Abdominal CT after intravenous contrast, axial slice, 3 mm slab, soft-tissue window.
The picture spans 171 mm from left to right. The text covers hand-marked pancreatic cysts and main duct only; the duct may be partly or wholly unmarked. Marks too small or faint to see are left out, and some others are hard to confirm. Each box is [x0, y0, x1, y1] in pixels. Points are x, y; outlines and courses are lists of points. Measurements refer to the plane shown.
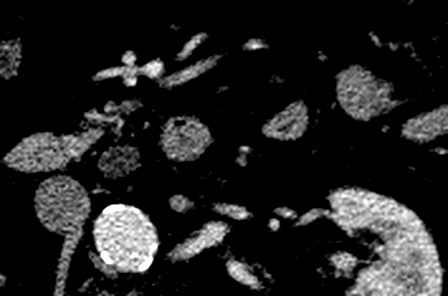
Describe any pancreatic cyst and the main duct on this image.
Pancreatic cystic lesion, about 18 x 14 mm in this plane. It measures about 5 HU. Cyst at [97, 143, 142, 180].